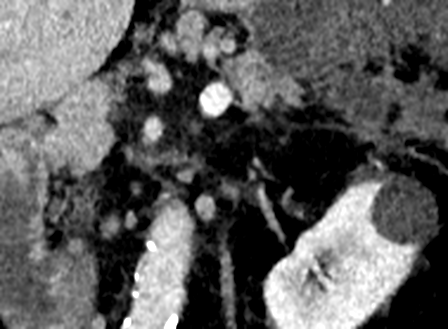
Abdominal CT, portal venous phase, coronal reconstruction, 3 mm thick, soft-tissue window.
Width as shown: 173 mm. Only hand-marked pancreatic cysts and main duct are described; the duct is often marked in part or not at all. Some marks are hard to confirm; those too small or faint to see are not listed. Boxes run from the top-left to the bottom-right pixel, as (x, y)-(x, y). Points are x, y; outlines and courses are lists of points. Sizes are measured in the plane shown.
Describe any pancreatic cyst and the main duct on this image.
No pancreatic cyst is seen on this plane. The main pancreatic duct is cut across, about 3 mm in diameter. Main duct at (261, 77).